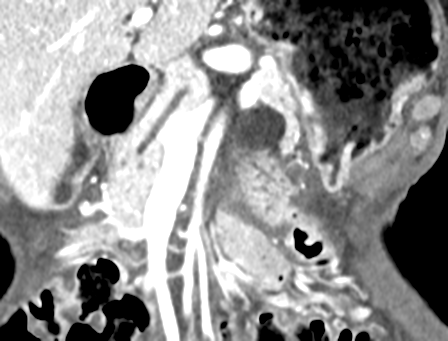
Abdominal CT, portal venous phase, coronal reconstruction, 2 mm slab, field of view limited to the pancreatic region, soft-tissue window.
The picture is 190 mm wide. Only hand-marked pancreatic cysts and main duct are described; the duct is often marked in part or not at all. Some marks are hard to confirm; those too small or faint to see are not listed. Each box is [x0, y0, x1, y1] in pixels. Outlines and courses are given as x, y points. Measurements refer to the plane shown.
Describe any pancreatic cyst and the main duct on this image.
There is a pancreatic cystic lesion, measuring about 22 x 19 mm on this plane. It measures about 15 HU. The main pancreatic duct runs in this plane for about 35 mm, about 4 mm wide. Outline of the cyst: 260,103 269,106 281,114 285,122 284,133 277,145 273,146 261,145 256,149 252,150 239,142 237,135 240,130 240,123 242,119 241,114 250,110. The main duct runs through 139,151 152,135 162,118 171,107 182,92.